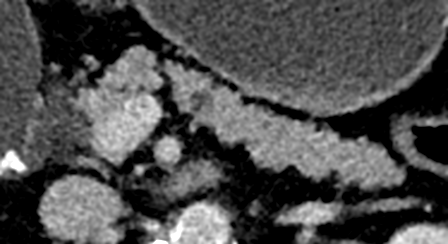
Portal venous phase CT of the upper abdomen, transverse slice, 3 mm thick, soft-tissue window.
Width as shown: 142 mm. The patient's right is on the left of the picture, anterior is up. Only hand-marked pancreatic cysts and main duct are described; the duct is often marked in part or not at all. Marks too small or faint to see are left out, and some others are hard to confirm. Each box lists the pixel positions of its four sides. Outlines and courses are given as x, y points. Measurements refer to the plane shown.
FINDINGS: This slice shows a cyst in the pancreas, about 6 x 5 mm. The main pancreatic duct is cut across, about 2 mm wide. Position of the cyst: left=192, top=90, right=210, bottom=105. Main duct: (124, 87).
Impression: Cyst in the pancreas. Main pancreatic duct up to about 2 mm in this view.